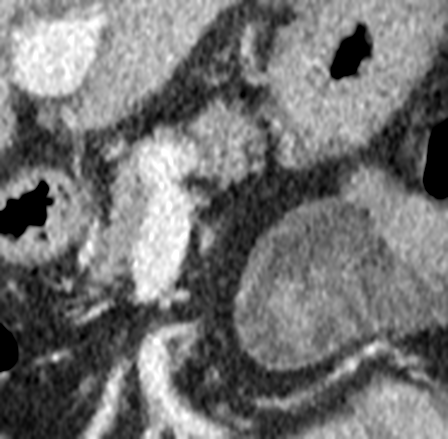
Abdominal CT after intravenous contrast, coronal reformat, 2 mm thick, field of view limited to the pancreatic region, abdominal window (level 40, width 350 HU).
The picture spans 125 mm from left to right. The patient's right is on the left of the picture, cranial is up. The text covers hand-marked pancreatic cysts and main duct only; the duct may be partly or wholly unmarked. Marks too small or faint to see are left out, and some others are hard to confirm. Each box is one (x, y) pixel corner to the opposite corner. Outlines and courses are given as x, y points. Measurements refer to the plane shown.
FINDINGS: This plane does not pass through a cyst. The main duct crosses this plane, about 2 mm in diameter. Main duct at (137, 191).
Impression: Main duct up to about 2 mm wide where seen.